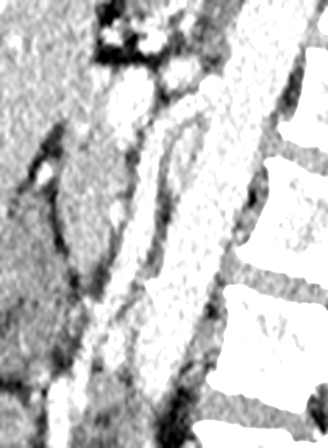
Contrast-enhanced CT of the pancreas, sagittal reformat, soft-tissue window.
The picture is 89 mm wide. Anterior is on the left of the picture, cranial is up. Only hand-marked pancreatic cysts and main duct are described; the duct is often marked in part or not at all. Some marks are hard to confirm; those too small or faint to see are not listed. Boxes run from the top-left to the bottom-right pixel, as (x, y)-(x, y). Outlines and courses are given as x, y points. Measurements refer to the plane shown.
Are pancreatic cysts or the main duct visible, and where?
This plane does not pass through a cyst. The main pancreatic duct is cut across, about 3 mm in diameter. Main duct: (85, 145).